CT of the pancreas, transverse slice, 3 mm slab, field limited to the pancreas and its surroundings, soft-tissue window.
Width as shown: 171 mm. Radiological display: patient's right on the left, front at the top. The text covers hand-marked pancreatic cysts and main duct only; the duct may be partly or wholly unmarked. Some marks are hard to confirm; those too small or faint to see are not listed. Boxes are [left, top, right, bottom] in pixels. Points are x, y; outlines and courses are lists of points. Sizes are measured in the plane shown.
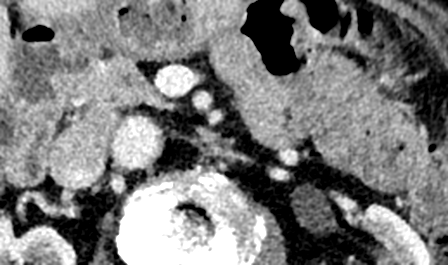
Description: This slice does not pass through a cyst. The main duct crosses this plane, about 3 mm in diameter. Main duct: (113, 98).
IMPRESSION: Main duct up to about 3 mm wide where seen.